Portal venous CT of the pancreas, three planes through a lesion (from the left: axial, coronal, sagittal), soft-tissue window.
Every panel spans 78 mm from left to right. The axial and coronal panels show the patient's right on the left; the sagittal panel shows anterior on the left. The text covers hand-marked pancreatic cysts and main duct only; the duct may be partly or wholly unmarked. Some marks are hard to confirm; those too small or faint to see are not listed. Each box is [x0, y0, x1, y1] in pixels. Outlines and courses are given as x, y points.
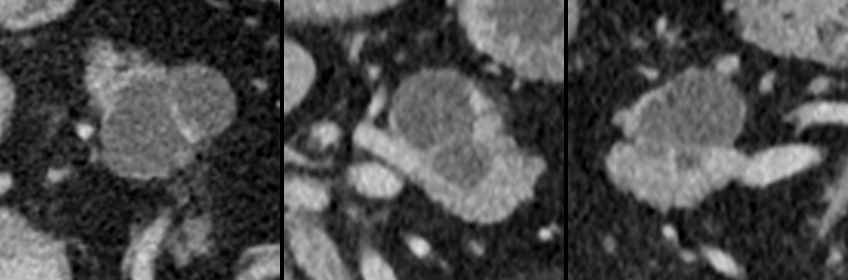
The three planes cross in a pancreatic cyst. On these planes it measures about 36 mm transverse, 30 mm anteroposterior and 35 mm craniocaudal. It measures about 10 HU. Cyst on the axial panel: [103, 71, 231, 177]. Position of the cyst on the coronal panel: [392, 68, 489, 191]. Position of the cyst on the sagittal panel: [637, 72, 744, 168].